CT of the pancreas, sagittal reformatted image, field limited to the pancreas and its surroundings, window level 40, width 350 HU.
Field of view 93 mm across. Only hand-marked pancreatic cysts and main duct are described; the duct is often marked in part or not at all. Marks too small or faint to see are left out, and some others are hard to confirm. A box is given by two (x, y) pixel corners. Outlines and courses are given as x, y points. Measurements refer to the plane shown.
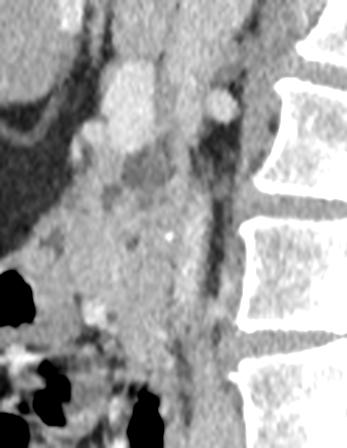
Two pancreatic cysts are seen on this plane. They are listed from left to right on the picture. The first measures about 4 mm. The second is about 2.1 x 1.4 cm. The distance from the first to the main pancreatic duct is about 9 mm. The attenuation of the second is about 40 HU. The main pancreatic duct is cut across, about 5 mm in caliber. First cyst at (132, 246). Second cyst at (120, 138)-(177, 211). Main duct at (110, 192).